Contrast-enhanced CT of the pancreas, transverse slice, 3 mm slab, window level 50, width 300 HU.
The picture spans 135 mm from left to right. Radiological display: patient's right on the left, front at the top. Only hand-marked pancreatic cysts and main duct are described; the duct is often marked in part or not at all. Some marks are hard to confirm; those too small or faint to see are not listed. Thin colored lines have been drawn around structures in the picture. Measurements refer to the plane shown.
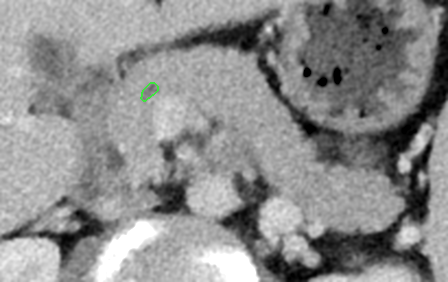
Findings: The structure outlined in green is the main pancreatic duct. No pancreatic cyst is seen on this slice. The main pancreatic duct is cut across, about 3 mm wide.
Conclusion: Main duct up to about 3 mm wide where seen.